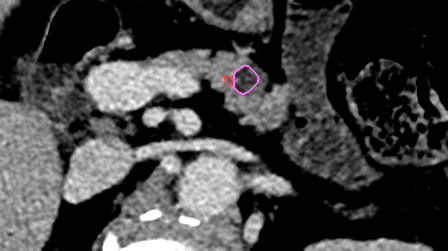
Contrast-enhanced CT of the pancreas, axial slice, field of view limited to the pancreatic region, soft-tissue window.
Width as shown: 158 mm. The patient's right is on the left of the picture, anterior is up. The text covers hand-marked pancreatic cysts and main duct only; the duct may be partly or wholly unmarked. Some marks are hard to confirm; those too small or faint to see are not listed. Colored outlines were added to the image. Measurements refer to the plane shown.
The pink outline marks a pancreatic cyst. The structure outlined in red is the main pancreatic duct. This slice shows a cystic lesion in the pancreas, about 10 by 8 mm. It measures about 10 HU. The main duct crosses this plane, about 2 mm in diameter.